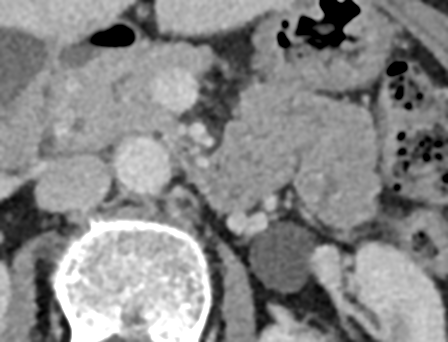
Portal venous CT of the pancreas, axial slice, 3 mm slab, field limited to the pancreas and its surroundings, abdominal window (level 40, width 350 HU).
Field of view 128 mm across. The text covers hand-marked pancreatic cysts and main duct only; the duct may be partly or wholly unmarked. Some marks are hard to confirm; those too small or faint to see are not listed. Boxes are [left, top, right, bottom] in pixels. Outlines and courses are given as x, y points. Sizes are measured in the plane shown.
- Cysts: This slice does not pass through a cyst.
- Main duct: A 9 mm stretch of the main pancreatic duct lies in the plane, about 3 mm in caliber.
- Position: The main duct runs through 116,97 123,78.
- Impression: Main duct up to about 3 mm wide where seen.